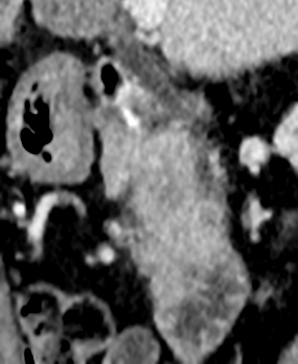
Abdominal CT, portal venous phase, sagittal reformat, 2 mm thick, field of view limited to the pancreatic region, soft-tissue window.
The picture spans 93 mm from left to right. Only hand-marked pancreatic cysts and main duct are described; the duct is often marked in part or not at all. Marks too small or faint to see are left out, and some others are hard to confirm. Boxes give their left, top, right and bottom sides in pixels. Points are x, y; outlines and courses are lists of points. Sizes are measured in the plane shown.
- Cysts: Pancreatic cystic lesion, about 8 x 4 mm in this plane.
- Position: Cyst at left=161, top=177, right=177, bottom=199.
- Impression: Cystic lesion in the pancreas.